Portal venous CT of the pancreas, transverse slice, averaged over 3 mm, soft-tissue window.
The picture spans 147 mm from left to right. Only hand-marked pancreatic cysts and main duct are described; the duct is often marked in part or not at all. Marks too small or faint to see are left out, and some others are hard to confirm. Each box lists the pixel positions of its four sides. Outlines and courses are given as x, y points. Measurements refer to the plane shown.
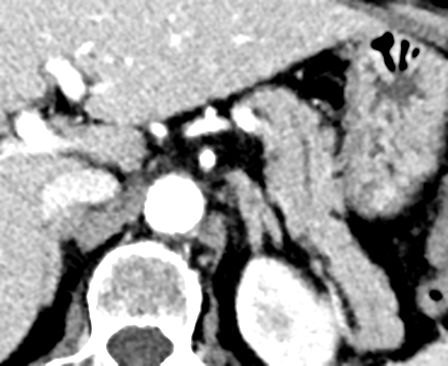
This slice does not pass through a cyst. The main pancreatic duct meets this plane in three places, about 3 mm in caliber. Course of the first duct segment: (292, 115) (295, 122). Course of the second duct segment: (305, 145) (306, 181). Third duct segment at (372, 305).